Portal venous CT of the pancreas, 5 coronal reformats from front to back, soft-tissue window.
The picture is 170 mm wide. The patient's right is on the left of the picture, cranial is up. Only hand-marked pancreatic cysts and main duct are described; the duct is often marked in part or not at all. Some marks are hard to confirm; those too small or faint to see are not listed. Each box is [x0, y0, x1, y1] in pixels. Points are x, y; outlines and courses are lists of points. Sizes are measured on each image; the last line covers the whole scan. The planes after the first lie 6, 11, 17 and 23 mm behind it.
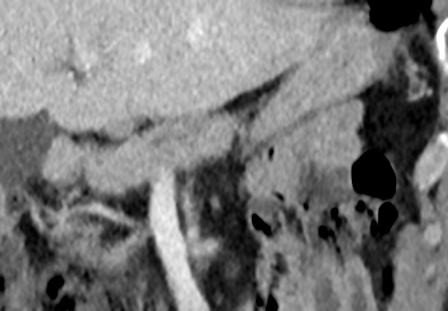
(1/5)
No pancreatic cyst is seen on this plane. The main pancreatic duct is cut across, about 5 mm in diameter. Main duct: (156, 142).
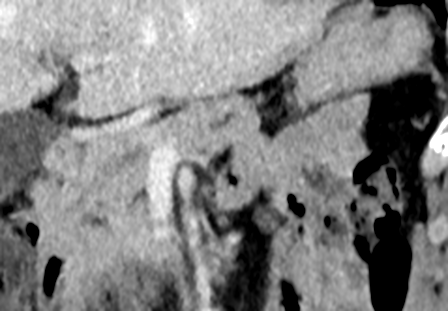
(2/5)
Pancreatic cyst, about 10 by 6 mm in this plane. The main duct is cut in two separate segments on this plane, about 4 mm in diameter. Cyst at [81, 214, 106, 228]. First duct segment at (128, 158). The second duct segment runs through 212,125 230,115.
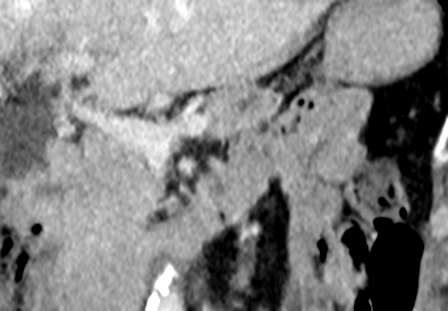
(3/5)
The main duct is cut in two separate segments on this plane, about 4 mm in diameter. First duct segment at (41, 189). Second duct segment at (243, 105).
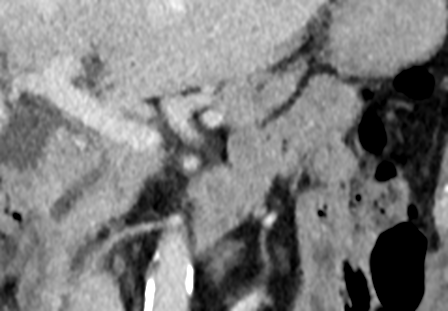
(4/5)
This plane does not pass through a cyst. The main pancreatic duct is cut across, about 4 mm in diameter. Position of the main duct: (257, 98).
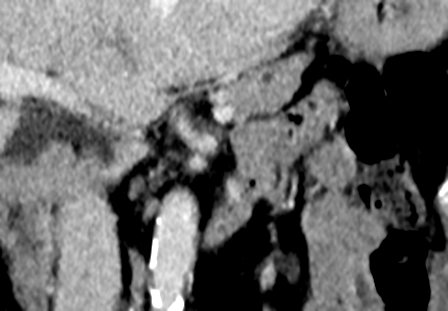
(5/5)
No pancreatic cyst is seen on this plane. The main pancreatic duct is cut across, about 3 mm in caliber. Position of the main duct: (267, 77).
Impression: One cyst in the pancreas, 12 mm. The main duct measures up to about 5 mm.